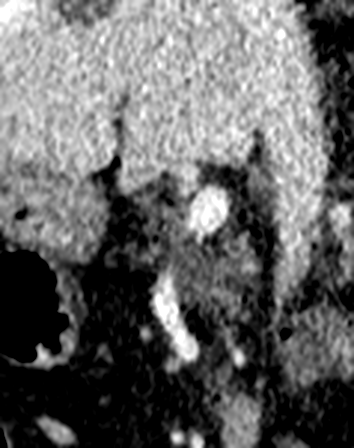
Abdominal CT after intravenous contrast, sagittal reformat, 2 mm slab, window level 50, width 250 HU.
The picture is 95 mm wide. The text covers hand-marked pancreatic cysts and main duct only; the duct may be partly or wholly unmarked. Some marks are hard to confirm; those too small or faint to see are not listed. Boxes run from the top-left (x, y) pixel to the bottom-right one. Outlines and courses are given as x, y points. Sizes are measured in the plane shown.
On this image: A cystic lesion is seen in the pancreas; it measures about 2.5 x 1.6 cm here. Outline of the cyst: 180,237 209,247 215,254 225,252 239,259 237,264 231,268 219,267 222,284 231,289 208,293 210,306 216,311 215,314 203,315 199,311 198,304 178,290 174,262 164,248 153,244 169,243.
IMPRESSION: Pancreatic cystic lesion.